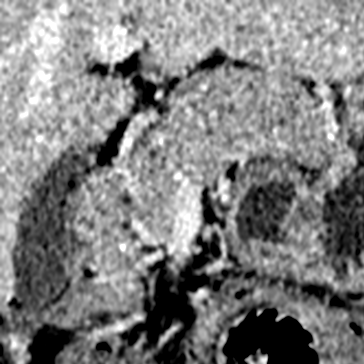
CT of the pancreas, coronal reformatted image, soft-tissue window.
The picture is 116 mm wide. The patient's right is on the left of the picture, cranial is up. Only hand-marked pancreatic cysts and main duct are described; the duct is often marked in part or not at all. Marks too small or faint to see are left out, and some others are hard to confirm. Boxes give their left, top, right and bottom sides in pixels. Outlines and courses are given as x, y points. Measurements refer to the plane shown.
There is a pancreatic cyst, measuring about 4 mm on this plane. The main pancreatic duct is cut across, about 3 mm in caliber. Position of the cyst: (152, 154). Main duct at (162, 165).